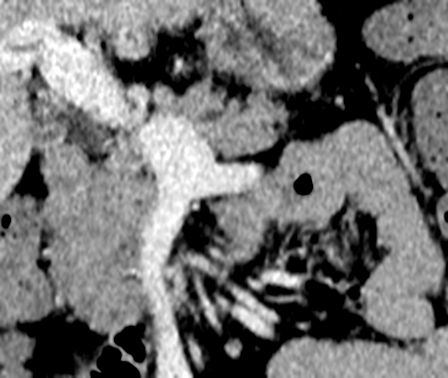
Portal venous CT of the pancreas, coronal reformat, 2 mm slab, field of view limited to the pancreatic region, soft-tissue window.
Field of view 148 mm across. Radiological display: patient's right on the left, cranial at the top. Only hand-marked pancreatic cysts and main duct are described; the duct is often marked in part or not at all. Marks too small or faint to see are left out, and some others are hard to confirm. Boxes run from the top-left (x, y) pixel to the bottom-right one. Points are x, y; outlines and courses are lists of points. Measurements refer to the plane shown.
- Cysts: This plane does not pass through a cyst.
- Main duct: The main pancreatic duct meets this plane in two places, about 3 mm wide.
- Position: Position of the first duct segment: (142, 174). Second duct segment: (211, 116).
- Impression: Main duct up to about 3 mm wide where seen.